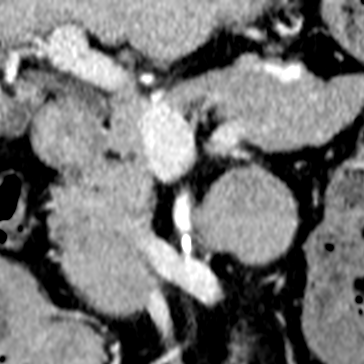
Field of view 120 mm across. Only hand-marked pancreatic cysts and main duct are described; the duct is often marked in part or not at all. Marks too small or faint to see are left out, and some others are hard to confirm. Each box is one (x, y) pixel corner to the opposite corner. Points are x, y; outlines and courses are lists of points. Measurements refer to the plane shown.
Portal venous phase CT of the upper abdomen, coronal reconstruction, 2 mm slab, field of view limited to the pancreatic region, window level 50, width 250 HU.
There is a pancreatic cystic lesion, measuring about 6 x 4 mm on this plane. The main duct crosses this plane, about 3 mm wide. Cyst: (104, 149) to (119, 161). Main duct at (130, 156).